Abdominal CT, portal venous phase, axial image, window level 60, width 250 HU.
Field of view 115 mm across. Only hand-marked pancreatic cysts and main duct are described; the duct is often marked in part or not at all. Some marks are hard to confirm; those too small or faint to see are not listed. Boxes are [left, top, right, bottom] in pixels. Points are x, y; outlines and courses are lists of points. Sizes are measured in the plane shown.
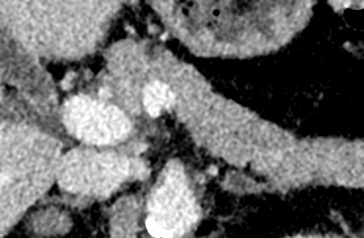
A cystic lesion is seen in the pancreas; it measures about 6 x 4 mm here. Cyst: [144, 43, 155, 59].